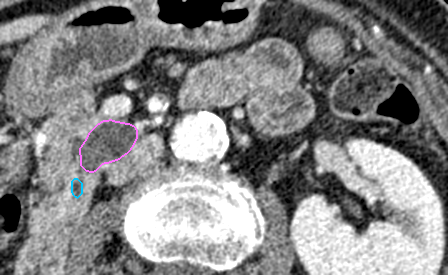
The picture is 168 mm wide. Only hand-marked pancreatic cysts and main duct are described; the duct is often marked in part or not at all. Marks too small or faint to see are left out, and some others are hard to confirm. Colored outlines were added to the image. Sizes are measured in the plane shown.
CT of the pancreas, axial slice, field limited to the pancreas and its surroundings, window level 40, width 350 HU.
The pink outline marks a pancreatic cyst. The structure outlined in blue is the main pancreatic duct. Pancreatic cystic lesion, about 2.4 x 1.4 cm in this plane. It measures about 10 HU. The main pancreatic duct is cut across, about 4 mm in diameter.